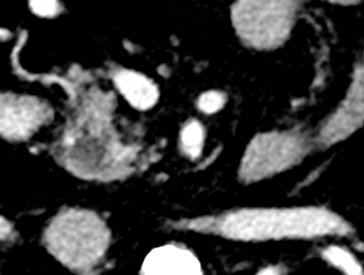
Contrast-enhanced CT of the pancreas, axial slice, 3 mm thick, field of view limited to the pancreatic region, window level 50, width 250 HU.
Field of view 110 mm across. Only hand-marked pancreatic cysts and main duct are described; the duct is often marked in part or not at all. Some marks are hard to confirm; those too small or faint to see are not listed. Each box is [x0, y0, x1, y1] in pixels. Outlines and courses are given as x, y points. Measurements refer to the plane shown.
- Cysts: This slice shows a cyst in the pancreas, about 15 x 12 mm.
- Measurements: It measures about 15 HU, against about 70 HU in the tissue around it.
- Position: The edge of the cyst runs through 84,126 91,135 103,138 106,141 106,158 109,162 109,166 103,171 94,171 71,156 71,151 77,138 82,133 82,128.
- Impression: Pancreatic cyst.